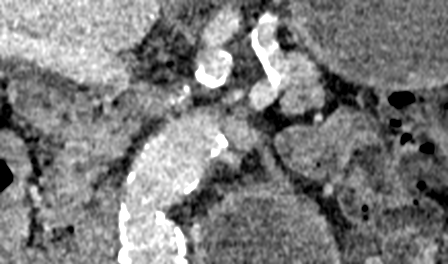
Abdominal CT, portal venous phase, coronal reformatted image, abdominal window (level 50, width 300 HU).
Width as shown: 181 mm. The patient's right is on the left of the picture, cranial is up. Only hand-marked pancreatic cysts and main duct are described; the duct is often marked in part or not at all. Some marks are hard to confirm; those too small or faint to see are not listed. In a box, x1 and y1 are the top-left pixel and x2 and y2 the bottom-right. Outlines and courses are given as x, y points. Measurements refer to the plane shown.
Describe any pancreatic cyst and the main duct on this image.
The main pancreatic duct meets this plane in two places, about 4 mm in caliber. Position of the first duct segment: (304, 87). Second duct segment at (303, 97).